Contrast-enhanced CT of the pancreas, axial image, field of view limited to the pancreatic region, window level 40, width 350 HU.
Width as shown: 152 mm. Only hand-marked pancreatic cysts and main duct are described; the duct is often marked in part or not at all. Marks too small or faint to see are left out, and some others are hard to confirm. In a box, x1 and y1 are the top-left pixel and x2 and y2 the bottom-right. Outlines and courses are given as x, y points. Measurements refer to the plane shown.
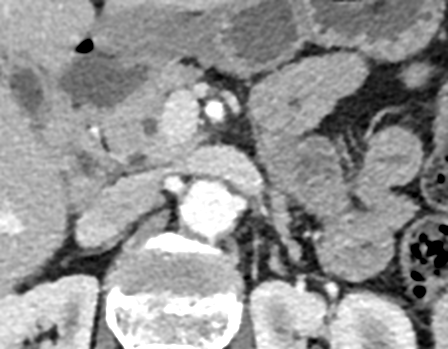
FINDINGS: No pancreatic cyst is seen on this slice. The main duct crosses this plane, about 4 mm wide. Main duct: (149, 125).
Conclusion: Main duct up to about 4 mm wide where seen.